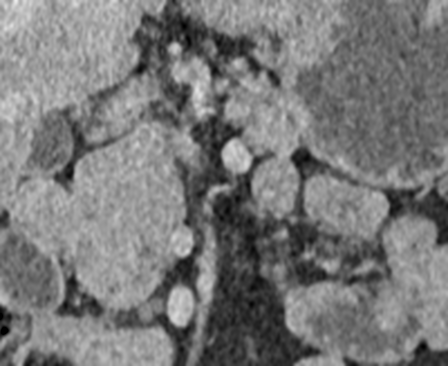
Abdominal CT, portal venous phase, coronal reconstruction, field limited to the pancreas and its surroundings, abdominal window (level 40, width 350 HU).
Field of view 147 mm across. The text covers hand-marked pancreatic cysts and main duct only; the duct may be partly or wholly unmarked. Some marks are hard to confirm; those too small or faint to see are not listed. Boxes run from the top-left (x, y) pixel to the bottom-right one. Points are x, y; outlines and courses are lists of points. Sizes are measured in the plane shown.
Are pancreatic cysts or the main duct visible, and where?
The main pancreatic duct is cut across, about 3 mm wide. Main duct: (267, 99).